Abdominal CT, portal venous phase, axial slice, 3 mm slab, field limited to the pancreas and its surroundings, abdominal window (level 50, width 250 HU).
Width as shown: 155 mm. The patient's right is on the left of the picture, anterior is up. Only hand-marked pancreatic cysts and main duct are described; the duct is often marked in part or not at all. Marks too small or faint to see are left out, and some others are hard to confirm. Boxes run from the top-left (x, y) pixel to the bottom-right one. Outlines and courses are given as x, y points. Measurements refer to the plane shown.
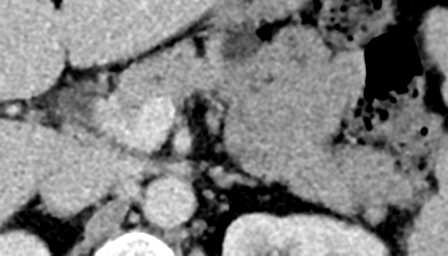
- Cysts: There is a pancreatic cyst, measuring about 12 x 9 mm on this slice.
- Measurements: It measures about 10 HU, against about 55 HU in the tissue around it.
- Main duct: The main duct crosses this plane, about 2 mm in diameter.
- Position: Cyst at (225, 31) to (259, 60). Main duct: (158, 78).
- Impression: Cyst in the pancreas. Main pancreatic duct up to about 2 mm in this view.